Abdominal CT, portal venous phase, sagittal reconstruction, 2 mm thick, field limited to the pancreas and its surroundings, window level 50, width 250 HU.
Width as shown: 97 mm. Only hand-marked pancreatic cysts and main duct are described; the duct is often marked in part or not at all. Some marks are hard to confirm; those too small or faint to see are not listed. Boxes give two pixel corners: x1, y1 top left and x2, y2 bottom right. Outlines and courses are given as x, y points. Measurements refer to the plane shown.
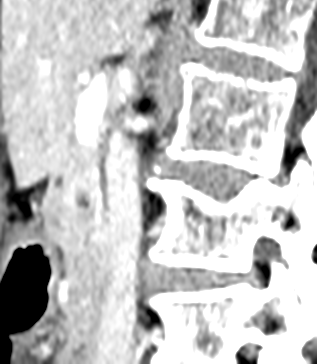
Description: The main pancreatic duct is cut across, about 2 mm in diameter. Main duct: (59, 181).
Conclusion: Main pancreatic duct up to about 2 mm in this view.